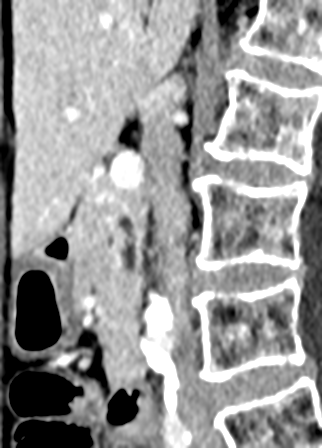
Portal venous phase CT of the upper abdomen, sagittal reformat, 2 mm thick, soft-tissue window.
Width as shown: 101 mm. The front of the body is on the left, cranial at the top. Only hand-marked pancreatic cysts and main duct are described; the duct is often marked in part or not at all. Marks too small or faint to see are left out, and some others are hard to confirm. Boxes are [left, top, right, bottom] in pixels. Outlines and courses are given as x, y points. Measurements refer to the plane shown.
- Cysts: This plane does not pass through a cyst.
- Main duct: The main pancreatic duct meets this plane in three places, about 4 mm wide.
- Position: Position of the first duct segment: (110, 240). Position of the second duct segment: (125, 223). Position of the third duct segment: (128, 253).
- Impression: Main duct up to about 4 mm wide where seen.